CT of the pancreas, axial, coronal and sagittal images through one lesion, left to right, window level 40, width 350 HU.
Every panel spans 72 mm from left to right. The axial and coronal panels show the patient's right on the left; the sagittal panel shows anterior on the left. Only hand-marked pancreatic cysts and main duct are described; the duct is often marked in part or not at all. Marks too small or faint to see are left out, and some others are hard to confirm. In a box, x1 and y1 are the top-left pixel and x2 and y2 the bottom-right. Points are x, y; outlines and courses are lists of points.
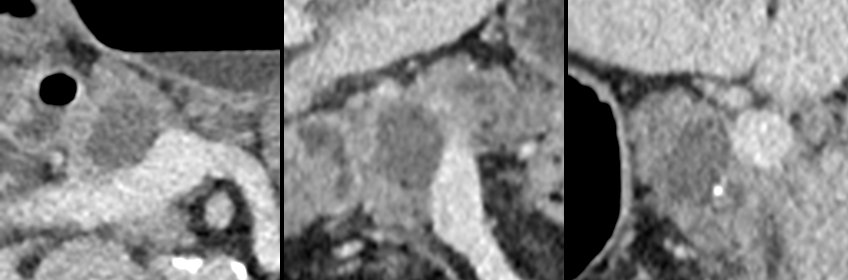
- Lesion: All three panels show a cyst in the pancreas. Dimensions on these planes: 20 (transverse) x 22 (AP) x 24 (craniocaudal) mm.
- Measurements: It measures about 30 HU, against about 80 HU in the tissue around it.
- Main duct: The main pancreatic duct is visible on the sagittal panel, about 4 mm in caliber.
- Position: Outline of the cyst on the axial panel: 123,90 132,91 140,102 158,113 159,134 138,162 102,172 86,154 85,141 91,132 100,108 110,102 117,92. Outline of the cyst on the coronal panel: 402,96 421,104 431,114 436,116 439,119 439,125 443,133 443,143 436,166 421,177 395,173 386,175 379,169 383,157 374,134 376,121 379,114 388,105. The edge of the cyst on the sagittal panel runs through 708,114 718,116 727,127 734,159 717,183 709,184 691,199 680,204 669,205 666,202 668,185 663,180 657,179 652,175 650,170 652,163 662,151 669,147 670,142 667,135 670,131 678,131 686,123.
- Impression: Pancreatic cyst, up to 24 mm.